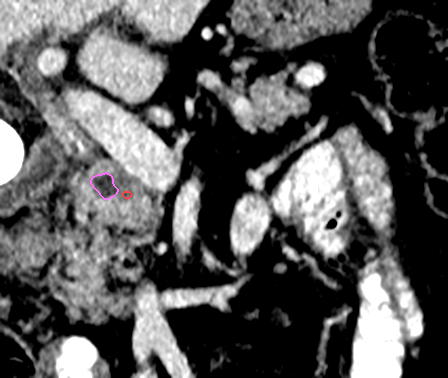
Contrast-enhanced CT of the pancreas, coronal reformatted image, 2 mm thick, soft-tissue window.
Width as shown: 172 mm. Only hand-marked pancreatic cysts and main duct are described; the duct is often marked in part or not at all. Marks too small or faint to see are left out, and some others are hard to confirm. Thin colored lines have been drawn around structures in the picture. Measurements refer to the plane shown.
Findings: The structure outlined in pink is a cystic lesion of the pancreas. The red outline marks the main pancreatic duct. There is a pancreatic cyst, measuring about 11 by 8 mm on this plane. Its attenuation is about 15 HU. It lies about 3 mm from the main duct. The main duct crosses this plane, about 3 mm in diameter.
Conclusion: Cyst in the pancreas. Main pancreatic duct up to about 3 mm in this view.